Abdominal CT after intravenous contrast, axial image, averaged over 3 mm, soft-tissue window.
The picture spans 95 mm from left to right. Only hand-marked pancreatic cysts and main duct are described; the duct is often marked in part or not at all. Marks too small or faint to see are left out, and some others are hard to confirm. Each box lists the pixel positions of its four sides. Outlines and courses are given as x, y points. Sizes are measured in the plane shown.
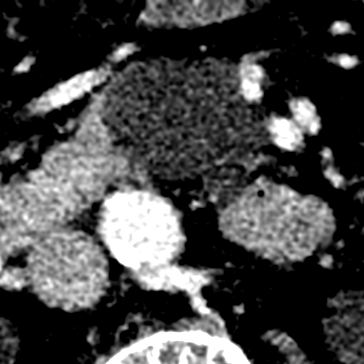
Pancreatic cystic lesion, about 46 x 35 mm in this plane. It measures about 5 HU. Cyst: left=101, top=55, right=268, bottom=199.